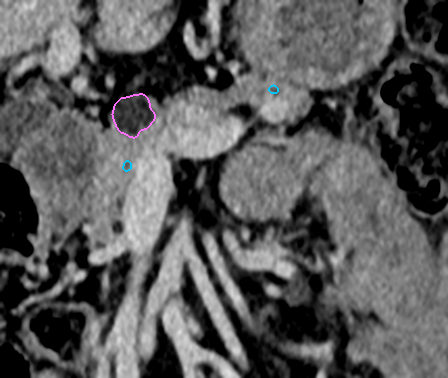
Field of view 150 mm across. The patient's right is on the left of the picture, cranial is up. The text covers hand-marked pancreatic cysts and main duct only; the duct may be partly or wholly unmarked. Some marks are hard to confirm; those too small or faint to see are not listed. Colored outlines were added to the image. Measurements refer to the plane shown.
Portal venous phase CT of the upper abdomen, coronal reformat, averaged over 2 mm, window level 70, width 220 HU.
On this image: The structure outlined in pink is a cystic lesion of the pancreas. The blue outline marks the main pancreatic duct. Pancreatic cyst, about 14 mm in this plane. It measures about 5 HU. It lies about 9 mm from the main duct. The main duct is cut in two separate segments on this plane, about 2 mm in diameter.
IMPRESSION: Pancreatic cyst. Main pancreatic duct up to about 2 mm in this view.